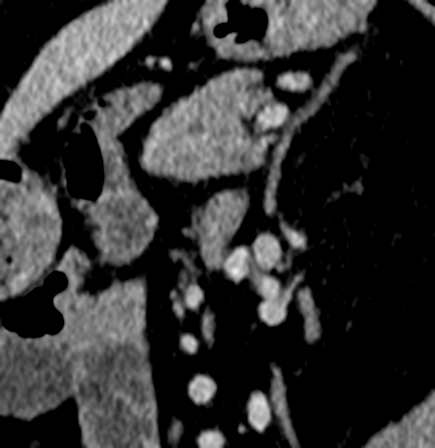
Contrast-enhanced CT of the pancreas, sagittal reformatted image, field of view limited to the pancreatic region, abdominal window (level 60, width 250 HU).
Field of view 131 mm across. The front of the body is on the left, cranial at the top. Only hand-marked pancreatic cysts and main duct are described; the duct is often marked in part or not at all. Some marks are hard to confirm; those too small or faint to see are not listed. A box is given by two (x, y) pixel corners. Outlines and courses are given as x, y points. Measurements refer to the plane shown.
No pancreatic cyst is seen on this plane. The main duct crosses this plane, about 2 mm wide. Main duct: (192, 129).